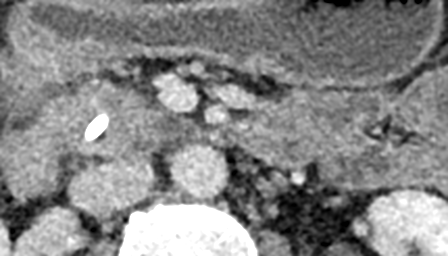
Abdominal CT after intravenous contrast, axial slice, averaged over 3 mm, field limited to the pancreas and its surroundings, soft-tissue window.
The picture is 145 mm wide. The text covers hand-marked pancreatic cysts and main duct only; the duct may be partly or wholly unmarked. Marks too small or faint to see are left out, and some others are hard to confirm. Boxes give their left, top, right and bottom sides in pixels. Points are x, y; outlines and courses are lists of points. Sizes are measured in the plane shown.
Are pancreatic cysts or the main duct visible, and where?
One pancreatic cyst appears as two separate parts on this slice. They are listed from left to right on the picture. The first measures about 4 mm. The second measures about 4 mm. The main pancreatic duct is cut across, about 4 mm wide. First part: (136, 146). Position of the second part: (169, 120). Main duct: (173, 144).